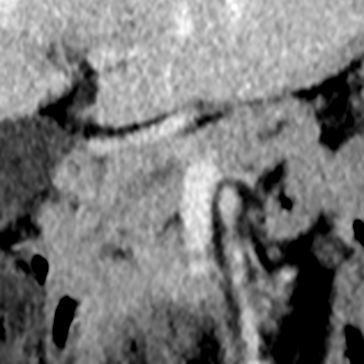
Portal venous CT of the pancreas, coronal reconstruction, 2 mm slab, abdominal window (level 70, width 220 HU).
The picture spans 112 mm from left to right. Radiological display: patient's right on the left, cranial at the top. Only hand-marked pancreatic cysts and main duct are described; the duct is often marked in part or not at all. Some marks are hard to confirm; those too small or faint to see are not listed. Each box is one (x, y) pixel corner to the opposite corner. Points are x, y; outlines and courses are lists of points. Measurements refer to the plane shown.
This plane shows a cyst in the pancreas, about 10 by 6 mm. The main pancreatic duct meets this plane in two places, about 4 mm in caliber. Cyst: (100, 244) to (131, 262). First duct segment: (159, 176). The second duct segment runs through 261,135 284,122.